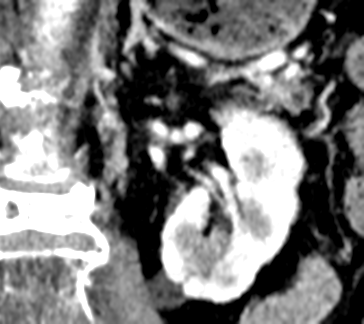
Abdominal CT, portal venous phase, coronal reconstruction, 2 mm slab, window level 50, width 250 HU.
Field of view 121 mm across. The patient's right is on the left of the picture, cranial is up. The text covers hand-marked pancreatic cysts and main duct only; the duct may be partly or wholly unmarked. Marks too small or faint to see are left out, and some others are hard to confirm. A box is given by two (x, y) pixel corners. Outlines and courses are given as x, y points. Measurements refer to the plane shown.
On this image: This plane shows a cystic lesion in the pancreas, about 5 mm. Position of the cyst: (292, 92)-(303, 105).
Impression: Cystic lesion in the pancreas.